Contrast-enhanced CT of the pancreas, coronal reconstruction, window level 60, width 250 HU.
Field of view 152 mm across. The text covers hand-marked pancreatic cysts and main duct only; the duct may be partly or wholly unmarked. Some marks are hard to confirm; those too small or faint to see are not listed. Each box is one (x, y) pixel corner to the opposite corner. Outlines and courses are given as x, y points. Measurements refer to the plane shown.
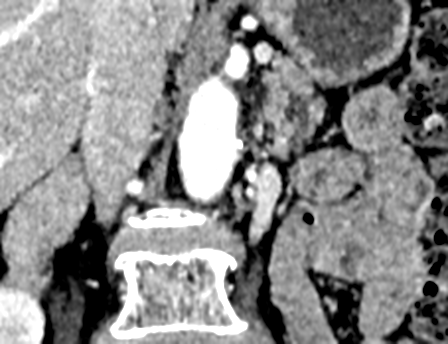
Findings: There is a pancreatic cystic lesion, measuring about 7 by 4 mm on this plane. It comes within 1 mm of the main duct here. The main duct crosses this plane, about 3 mm in caliber. Position of the cyst: (287, 108) to (307, 120). Main duct: (289, 119).
IMPRESSION: Pancreatic cystic lesion, up to 7 mm. Main pancreatic duct up to about 3 mm in this view.